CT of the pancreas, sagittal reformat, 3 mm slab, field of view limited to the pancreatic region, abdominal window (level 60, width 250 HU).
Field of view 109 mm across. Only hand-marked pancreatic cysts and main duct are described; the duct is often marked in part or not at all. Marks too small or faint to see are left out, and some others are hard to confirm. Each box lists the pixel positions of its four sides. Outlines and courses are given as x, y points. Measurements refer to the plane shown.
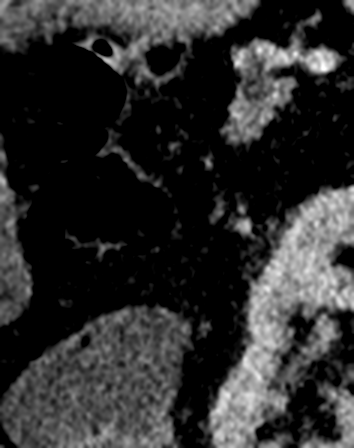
A cyst is seen in the pancreas; it measures about 11 by 9 mm here. The edge of the cyst runs through (244, 75) (249, 77) (259, 76) (261, 78) (259, 84) (261, 89) (270, 91) (268, 96) (256, 105) (250, 104) (243, 93) (240, 77).